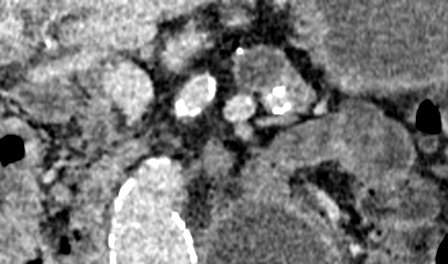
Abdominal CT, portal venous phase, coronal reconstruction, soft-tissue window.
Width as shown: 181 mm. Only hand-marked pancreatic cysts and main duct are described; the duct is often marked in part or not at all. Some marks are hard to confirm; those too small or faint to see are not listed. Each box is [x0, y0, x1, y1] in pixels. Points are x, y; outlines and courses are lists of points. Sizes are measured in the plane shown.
This plane shows a cyst in the pancreas, about 20 x 17 mm. It measures about 20 HU. The main pancreatic duct is cut across, about 3 mm in caliber. Outline of the cyst: 252,48 270,48 281,58 283,62 283,68 279,76 275,81 267,86 260,87 256,85 251,85 248,87 243,87 238,81 239,61 247,50. Main duct: (297, 90).